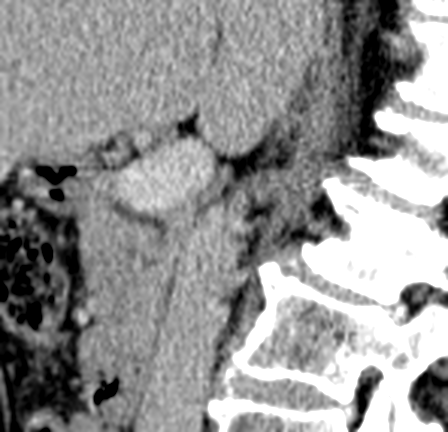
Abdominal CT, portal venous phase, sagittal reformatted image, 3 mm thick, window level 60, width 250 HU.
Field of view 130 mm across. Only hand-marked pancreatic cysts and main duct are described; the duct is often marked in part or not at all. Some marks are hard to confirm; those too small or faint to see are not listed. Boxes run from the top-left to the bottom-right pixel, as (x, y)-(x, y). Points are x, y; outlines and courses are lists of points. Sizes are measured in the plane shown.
This plane does not pass through a cyst. A 20 mm stretch of the main pancreatic duct lies in the plane, about 3 mm wide. The main duct runs through (117, 209) (145, 219) (162, 229).